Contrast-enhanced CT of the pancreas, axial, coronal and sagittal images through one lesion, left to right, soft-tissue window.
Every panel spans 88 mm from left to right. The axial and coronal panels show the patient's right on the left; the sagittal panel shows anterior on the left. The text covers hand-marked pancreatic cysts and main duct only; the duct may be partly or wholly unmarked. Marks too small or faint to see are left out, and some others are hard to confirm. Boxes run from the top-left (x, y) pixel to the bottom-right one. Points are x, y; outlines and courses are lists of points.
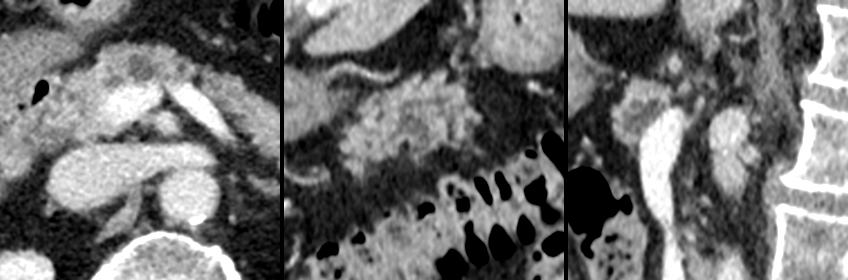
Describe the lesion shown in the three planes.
Pancreatic cystic lesion, seen in three planes. Dimensions on these planes: 10 (transverse) x 13 (AP) x 11 (craniocaudal) mm. Its attenuation is about 15 HU; the surrounding tissue measures about 105 HU. The main pancreatic duct is visible on the axial, coronal and sagittal panels, about 3 mm in diameter. The lesion comes within 1 mm of the main duct. Outline of the cyst on the axial panel: 135,54 148,57 156,70 155,74 144,83 135,81 128,73 127,62 129,58. Outline of the cyst on the coronal panel: 405,106 411,106 412,110 420,116 428,127 427,134 422,135 399,130 397,128 396,122 405,113. Outline of the cyst on the sagittal panel: 652,99 658,100 664,107 664,110 639,132 636,133 624,129 623,122 625,113 630,112 636,106 644,105.